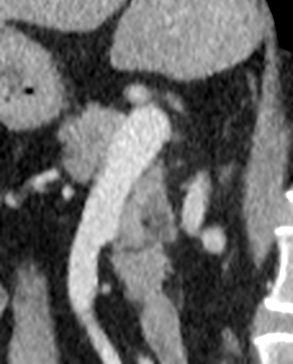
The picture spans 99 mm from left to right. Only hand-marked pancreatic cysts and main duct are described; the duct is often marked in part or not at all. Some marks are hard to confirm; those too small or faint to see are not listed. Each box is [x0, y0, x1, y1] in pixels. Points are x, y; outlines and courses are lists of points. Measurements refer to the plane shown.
CT of the pancreas, sagittal reformatted image, 3 mm thick, abdominal window (level 40, width 350 HU).
On this image: There is a pancreatic cyst, measuring about 18 by 10 mm on this plane. Its attenuation is about 20 HU. The main duct crosses this plane, about 3 mm in caliber. Cyst: [141, 196, 170, 247]. Main duct at (94, 136).
IMPRESSION: Cyst in the pancreas. Main duct up to about 3 mm wide where seen.